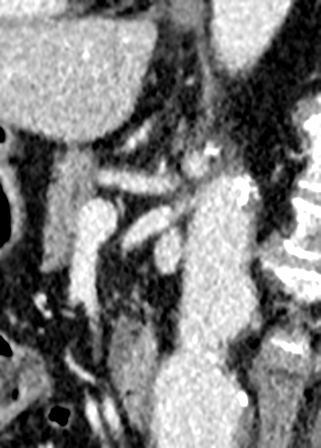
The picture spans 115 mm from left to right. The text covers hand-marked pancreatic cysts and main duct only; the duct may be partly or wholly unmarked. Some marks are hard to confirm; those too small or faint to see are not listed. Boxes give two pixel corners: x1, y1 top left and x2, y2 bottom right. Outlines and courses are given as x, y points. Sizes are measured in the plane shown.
Portal venous phase CT of the upper abdomen, sagittal reformat, 2 mm slab, abdominal window (level 40, width 350 HU).
No pancreatic cyst is seen on this plane. The main pancreatic duct is cut across, about 3 mm in caliber. Position of the main duct: (76, 187).